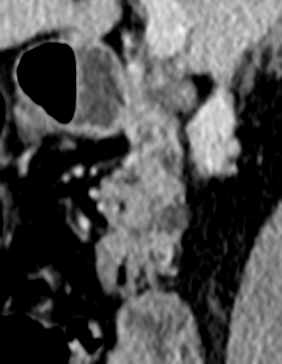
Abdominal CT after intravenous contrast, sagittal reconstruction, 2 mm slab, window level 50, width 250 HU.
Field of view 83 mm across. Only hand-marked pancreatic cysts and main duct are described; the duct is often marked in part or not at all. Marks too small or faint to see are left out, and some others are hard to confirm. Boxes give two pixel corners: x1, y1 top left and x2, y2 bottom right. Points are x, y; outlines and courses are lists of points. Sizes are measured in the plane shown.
Findings: There is a pancreatic cystic lesion, measuring about 8 mm on this plane. It measures about 5 HU. Cyst at x1=162 y1=207 x2=187 y2=231.
IMPRESSION: Cystic lesion in the pancreas.